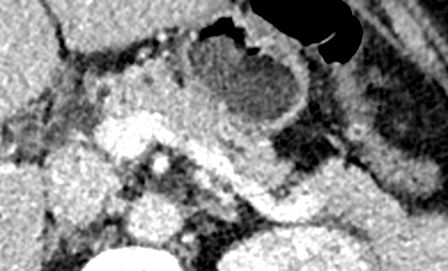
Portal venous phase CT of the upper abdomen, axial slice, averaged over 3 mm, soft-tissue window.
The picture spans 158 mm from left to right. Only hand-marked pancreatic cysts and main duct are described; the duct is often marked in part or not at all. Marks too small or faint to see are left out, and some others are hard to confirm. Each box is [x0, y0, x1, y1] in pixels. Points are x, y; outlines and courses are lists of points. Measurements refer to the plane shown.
This slice does not pass through a cyst. The main pancreatic duct meets this plane in two places, about 3 mm wide. First duct segment at (149, 81). Course of the second duct segment: 219,138 239,150.